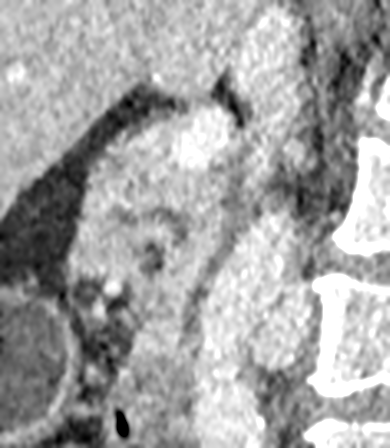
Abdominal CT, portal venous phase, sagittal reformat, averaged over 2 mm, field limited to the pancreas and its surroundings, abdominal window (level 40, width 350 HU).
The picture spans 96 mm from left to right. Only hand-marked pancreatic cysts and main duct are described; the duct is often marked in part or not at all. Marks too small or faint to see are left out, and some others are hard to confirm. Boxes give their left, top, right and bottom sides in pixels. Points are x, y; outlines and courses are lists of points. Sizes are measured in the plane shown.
Description: A cystic lesion is seen in the pancreas; it measures about 9 by 6 mm here. The distance from it to the main pancreatic duct is about 6 mm. The main pancreatic duct is cut across, about 3 mm in caliber. Outline of the cyst: (150, 241) (154, 241) (163, 249) (162, 268) (150, 277) (142, 271) (142, 256). Main duct at (125, 218).
Conclusion: Pancreatic cystic lesion, up to 9 mm. Main duct up to about 3 mm wide where seen.